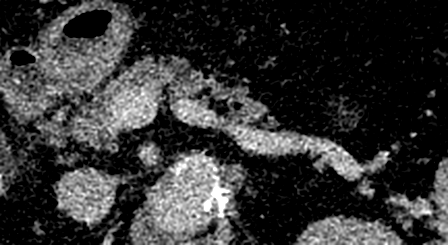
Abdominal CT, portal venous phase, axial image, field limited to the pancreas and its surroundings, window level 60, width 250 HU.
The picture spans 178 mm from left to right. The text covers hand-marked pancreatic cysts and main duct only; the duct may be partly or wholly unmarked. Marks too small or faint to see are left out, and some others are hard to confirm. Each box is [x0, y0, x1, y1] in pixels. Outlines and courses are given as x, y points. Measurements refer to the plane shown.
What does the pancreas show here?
A cyst is seen in the pancreas; it measures about 8 x 7 mm here. The edge of the cyst runs through 180,64 188,67 191,71 189,75 182,80 176,79 172,73 173,66.